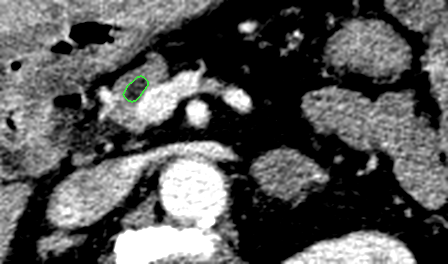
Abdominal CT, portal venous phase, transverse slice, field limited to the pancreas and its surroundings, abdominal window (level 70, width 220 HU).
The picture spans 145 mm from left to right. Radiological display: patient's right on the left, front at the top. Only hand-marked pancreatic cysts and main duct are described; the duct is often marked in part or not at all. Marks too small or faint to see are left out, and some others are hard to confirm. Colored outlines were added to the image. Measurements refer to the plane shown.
The structure outlined in green is the main pancreatic duct. No pancreatic cyst is seen on this slice. The main duct crosses this plane, about 5 mm wide.